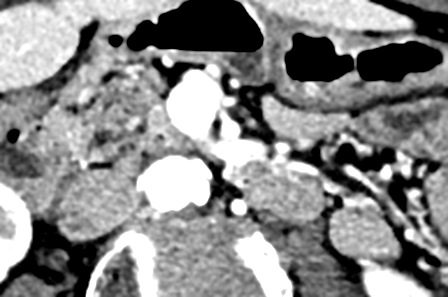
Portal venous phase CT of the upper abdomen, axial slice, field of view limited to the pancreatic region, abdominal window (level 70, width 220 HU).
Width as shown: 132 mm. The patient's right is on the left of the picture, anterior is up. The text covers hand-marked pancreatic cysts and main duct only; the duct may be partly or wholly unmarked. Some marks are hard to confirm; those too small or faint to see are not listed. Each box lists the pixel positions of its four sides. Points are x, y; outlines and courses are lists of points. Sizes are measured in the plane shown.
This slice does not pass through a cyst. The main pancreatic duct is cut across, about 3 mm wide. Main duct: (140, 129).